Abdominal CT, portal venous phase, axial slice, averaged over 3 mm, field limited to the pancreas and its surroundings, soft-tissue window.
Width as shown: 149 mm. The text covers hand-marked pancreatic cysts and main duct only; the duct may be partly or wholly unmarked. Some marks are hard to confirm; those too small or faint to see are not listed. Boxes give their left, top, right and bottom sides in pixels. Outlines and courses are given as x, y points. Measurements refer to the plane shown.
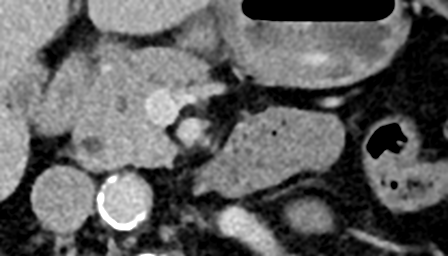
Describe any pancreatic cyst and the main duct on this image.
No pancreatic cyst is seen on this slice. The main duct crosses this plane, about 3 mm in caliber. Main duct: (121, 99).